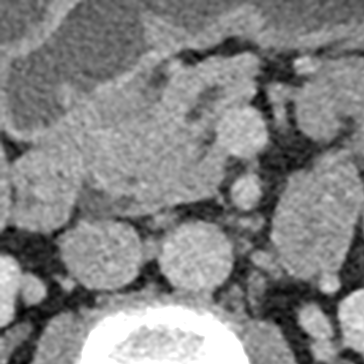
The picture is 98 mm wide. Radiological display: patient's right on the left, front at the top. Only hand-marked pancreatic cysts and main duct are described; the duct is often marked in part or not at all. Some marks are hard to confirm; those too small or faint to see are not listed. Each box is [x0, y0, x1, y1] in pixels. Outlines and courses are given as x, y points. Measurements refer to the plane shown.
Abdominal CT after intravenous contrast, axial image, field limited to the pancreas and its surroundings, abdominal window (level 40, width 350 HU).
FINDINGS: There is a pancreatic cyst, measuring about 15 x 9 mm on this slice. It measures about 15 HU, against about 75 HU in the tissue around it. The main pancreatic duct runs in this plane for about 14 mm, about 5 mm in caliber. Outline of the cyst: 87,189 102,191 112,202 115,202 123,195 129,194 133,196 133,200 124,208 115,206 111,216 108,218 87,218 79,209 79,196 82,191. The main duct runs through 190,117 216,86.
Impression: 15 mm cyst in the pancreas. Main duct up to about 5 mm wide where seen.